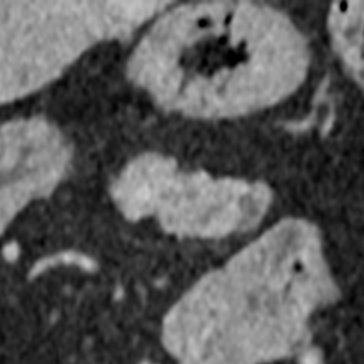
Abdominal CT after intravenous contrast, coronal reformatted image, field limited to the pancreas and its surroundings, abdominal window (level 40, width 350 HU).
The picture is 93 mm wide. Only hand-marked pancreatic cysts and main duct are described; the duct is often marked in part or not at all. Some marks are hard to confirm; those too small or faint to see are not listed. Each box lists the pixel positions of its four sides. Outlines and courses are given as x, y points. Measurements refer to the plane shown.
This plane shows three cysts in the pancreas. From left to right on the picture: The first measures about 4 mm. The second measures about 6 x 3 mm. The third is about 10 x 6 mm. First cyst: (192, 194). Position of the second cyst: left=205, top=202, right=221, bottom=217. Position of the third cyst: left=238, top=192, right=259, bottom=227.